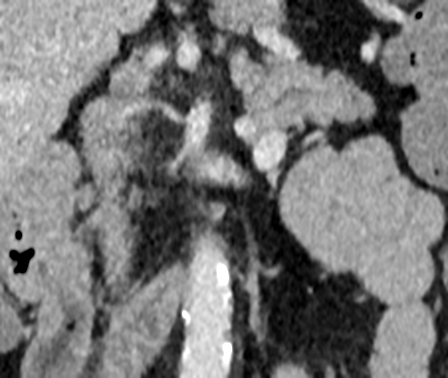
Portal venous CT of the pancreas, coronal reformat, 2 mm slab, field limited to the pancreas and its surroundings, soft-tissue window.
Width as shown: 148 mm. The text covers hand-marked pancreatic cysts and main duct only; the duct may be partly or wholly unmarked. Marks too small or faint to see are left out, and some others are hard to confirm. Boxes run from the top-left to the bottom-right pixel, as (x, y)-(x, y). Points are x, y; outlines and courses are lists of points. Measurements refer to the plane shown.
FINDINGS: The main pancreatic duct runs in this plane for about 11 mm, about 3 mm wide. Course of the main duct: (283, 97) (306, 91).
Conclusion: Main pancreatic duct up to about 3 mm in this view.